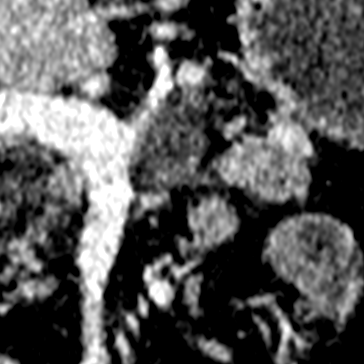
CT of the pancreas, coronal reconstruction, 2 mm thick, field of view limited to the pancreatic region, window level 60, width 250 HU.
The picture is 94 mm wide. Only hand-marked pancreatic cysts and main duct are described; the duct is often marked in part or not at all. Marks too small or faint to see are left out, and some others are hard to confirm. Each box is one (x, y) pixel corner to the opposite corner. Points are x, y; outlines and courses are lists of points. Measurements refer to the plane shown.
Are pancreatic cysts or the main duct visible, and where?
This plane shows a cystic lesion in the pancreas, about 26 by 15 mm. Cyst: (132, 102) to (205, 191).